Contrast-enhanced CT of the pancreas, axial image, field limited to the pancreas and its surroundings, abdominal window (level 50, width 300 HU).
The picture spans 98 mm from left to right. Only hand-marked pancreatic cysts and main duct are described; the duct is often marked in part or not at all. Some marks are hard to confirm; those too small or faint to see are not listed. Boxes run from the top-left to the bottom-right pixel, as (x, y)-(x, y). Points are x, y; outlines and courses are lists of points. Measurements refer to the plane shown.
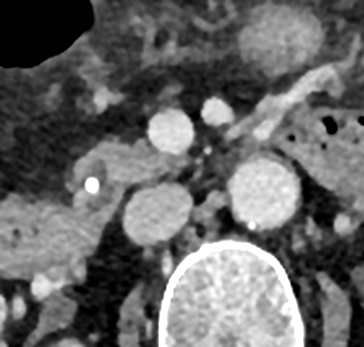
Description: There is a pancreatic cyst, measuring about 6 x 4 mm on this slice. The main pancreatic duct is cut across, about 4 mm wide. Cyst: (91, 160)-(107, 179). Main duct: (109, 193).
Impression: Cyst in the pancreas. Main pancreatic duct up to about 4 mm in this view.